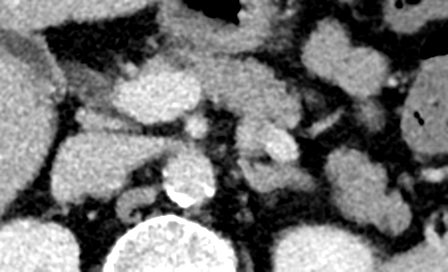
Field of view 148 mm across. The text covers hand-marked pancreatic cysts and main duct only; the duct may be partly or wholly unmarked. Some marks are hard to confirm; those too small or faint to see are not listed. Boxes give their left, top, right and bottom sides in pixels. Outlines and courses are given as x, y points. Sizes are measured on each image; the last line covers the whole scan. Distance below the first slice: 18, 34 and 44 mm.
Abdominal CT after intravenous contrast, series of 4 axial images, cranial to caudal, soft-tissue window.
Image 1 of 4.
This slice does not pass through a cyst. The main pancreatic duct is cut across, about 3 mm in caliber. Main duct: (182, 65).
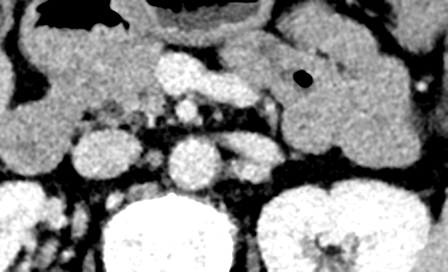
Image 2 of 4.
A cyst is seen in the pancreas; it measures about 6 mm here. The main duct crosses this plane, about 2 mm in diameter. Cyst at left=129, top=112, right=145, bottom=129. Position of the main duct: (142, 94).
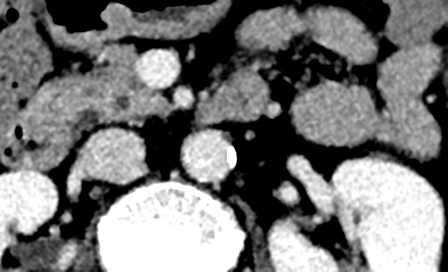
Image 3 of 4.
This slice does not pass through a cyst. The main pancreatic duct is cut across, about 4 mm wide. Main duct at (122, 102).
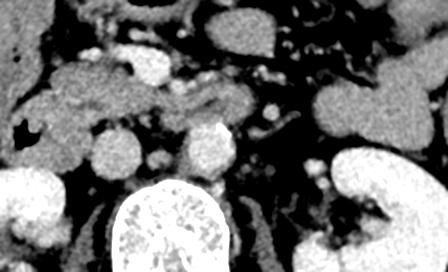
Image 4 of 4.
This slice does not pass through a cyst. The main duct crosses this plane, about 4 mm in diameter. Main duct at (89, 104).
Summary: Pancreatic cyst, up to 7 mm. The main duct measures up to about 4 mm.